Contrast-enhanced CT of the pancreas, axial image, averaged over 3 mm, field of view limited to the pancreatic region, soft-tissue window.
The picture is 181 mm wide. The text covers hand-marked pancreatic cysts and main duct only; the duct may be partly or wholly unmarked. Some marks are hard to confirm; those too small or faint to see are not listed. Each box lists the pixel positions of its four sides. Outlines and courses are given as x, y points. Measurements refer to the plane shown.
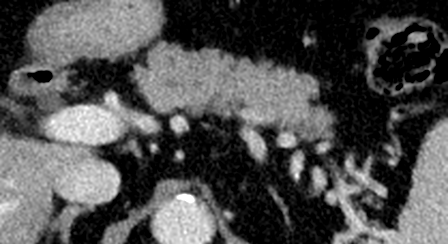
Findings: No pancreatic cyst is seen on this slice. The main duct crosses this plane, about 3 mm wide. Main duct: (170, 83).
Summary: Main duct up to about 3 mm wide where seen.